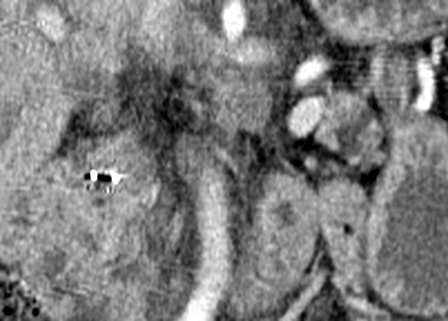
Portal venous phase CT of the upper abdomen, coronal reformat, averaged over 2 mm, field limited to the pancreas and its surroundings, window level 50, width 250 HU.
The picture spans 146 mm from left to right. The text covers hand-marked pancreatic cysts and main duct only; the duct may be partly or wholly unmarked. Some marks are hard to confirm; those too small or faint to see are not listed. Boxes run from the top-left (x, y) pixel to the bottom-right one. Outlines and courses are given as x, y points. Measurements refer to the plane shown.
{"cysts": "There is a pancreatic cyst, measuring about 16 by 10 mm on this plane.", "measurements": "Its attenuation is about 5 HU.", "position": "Cyst: (335, 111) to (369, 156).", "impression": "Pancreatic cyst."}